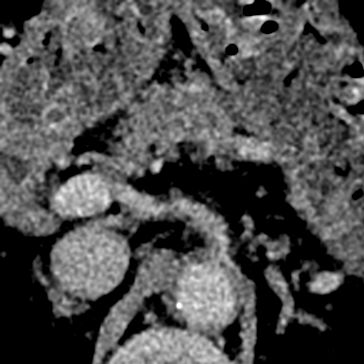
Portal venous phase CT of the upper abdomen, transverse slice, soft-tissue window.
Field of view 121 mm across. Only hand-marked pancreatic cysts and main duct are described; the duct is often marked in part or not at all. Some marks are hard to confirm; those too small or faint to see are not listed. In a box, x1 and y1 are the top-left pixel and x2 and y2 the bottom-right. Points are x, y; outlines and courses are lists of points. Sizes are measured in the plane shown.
Findings: A cystic lesion is seen in the pancreas; it measures about 8 x 6 mm here. Outline of the cyst: 169,90 172,92 172,96 170,98 171,103 180,108 173,109 168,113 165,113 162,100 166,100 168,98 167,92.
Summary: Pancreatic cystic lesion.